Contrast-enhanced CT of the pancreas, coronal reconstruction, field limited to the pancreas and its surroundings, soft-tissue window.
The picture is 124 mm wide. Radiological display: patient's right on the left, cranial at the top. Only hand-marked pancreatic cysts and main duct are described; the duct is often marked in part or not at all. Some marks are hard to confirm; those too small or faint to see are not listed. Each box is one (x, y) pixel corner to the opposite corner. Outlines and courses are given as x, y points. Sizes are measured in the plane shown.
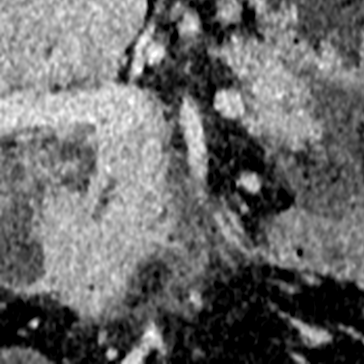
The main pancreatic duct meets this plane in two places, about 4 mm in caliber. The first duct segment runs through 95,215 110,186. Second duct segment: (288, 108).